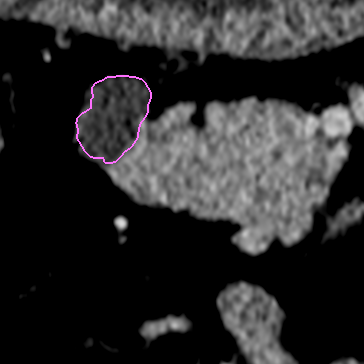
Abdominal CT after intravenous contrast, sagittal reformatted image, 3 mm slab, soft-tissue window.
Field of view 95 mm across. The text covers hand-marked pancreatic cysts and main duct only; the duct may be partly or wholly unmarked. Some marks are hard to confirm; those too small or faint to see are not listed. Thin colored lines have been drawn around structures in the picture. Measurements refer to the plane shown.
On this image: The structure outlined in pink is a cystic lesion of the pancreas. A cystic lesion is seen in the pancreas; it measures about 24 by 15 mm here. Its attenuation is about 10 HU.
IMPRESSION: Cystic lesion in the pancreas.